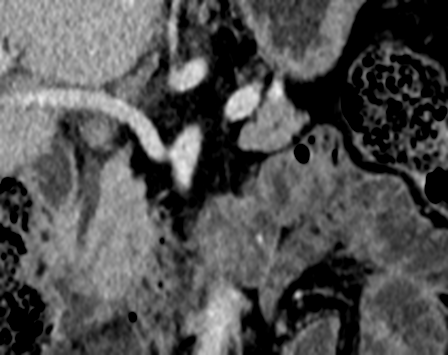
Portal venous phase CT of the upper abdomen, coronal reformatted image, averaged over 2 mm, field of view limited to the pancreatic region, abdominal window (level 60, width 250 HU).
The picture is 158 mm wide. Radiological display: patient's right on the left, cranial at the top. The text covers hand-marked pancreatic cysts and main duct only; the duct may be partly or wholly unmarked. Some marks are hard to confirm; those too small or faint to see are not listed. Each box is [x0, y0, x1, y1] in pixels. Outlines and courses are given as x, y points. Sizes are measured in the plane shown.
Findings: This plane does not pass through a cyst. The main pancreatic duct is cut across, about 3 mm in caliber. Main duct at (102, 242).
Summary: Main pancreatic duct up to about 3 mm in this view.